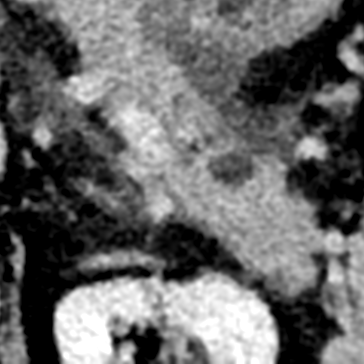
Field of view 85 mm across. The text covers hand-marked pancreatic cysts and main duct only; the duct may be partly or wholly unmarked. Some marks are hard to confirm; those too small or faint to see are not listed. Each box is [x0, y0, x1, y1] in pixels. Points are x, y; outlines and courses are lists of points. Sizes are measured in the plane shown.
Portal venous CT of the pancreas, transverse slice, 3 mm slab, soft-tissue window.
On this image: Pancreatic cyst, about 11 x 8 mm in this plane. Its attenuation is about 0 HU. The edge of the cyst runs through 226,153 242,153 250,157 254,166 248,179 240,184 229,186 214,179 209,165.
IMPRESSION: Pancreatic cyst.